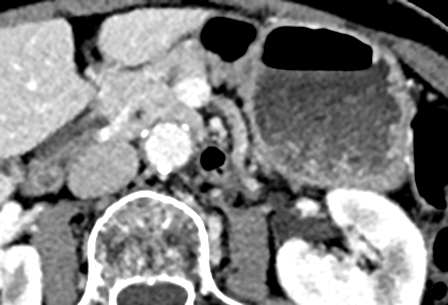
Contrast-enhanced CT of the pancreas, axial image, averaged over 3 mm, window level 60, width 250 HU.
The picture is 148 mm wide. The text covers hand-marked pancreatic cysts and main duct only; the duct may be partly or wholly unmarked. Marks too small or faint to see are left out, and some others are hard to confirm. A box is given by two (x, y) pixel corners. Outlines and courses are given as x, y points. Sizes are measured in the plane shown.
On this image: No pancreatic cyst is seen on this slice. The main duct crosses this plane, about 4 mm in caliber. Main duct at (137, 115).
Impression: Main duct up to about 4 mm wide where seen.